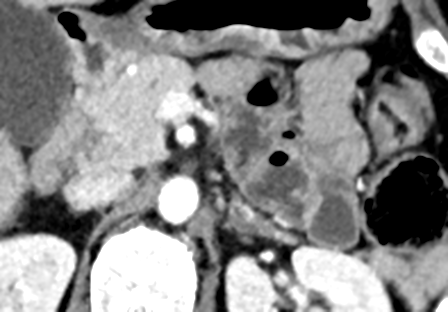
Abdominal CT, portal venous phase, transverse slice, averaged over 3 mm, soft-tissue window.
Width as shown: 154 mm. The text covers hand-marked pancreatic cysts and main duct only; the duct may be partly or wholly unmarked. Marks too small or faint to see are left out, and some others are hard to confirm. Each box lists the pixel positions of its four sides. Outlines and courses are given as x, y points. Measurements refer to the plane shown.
Findings: No pancreatic cyst is seen on this slice. The main duct crosses this plane, about 3 mm in caliber. Main duct at (154, 82).
Summary: Main duct up to about 3 mm wide where seen.